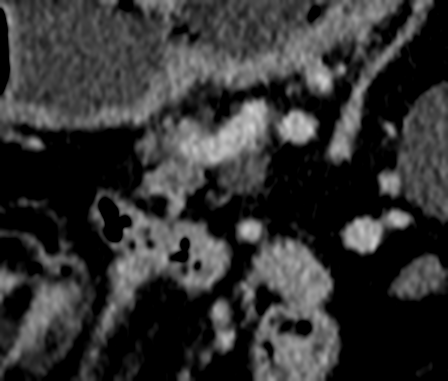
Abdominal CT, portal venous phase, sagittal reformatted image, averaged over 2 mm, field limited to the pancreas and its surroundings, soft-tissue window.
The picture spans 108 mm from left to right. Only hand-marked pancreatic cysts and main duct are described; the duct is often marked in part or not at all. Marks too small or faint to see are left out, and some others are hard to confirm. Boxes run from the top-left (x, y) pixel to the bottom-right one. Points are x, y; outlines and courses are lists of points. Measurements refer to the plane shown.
Pancreatic cyst, about 13 x 10 mm in this plane. It measures about 5 HU. Cyst at (220, 151) to (261, 204).